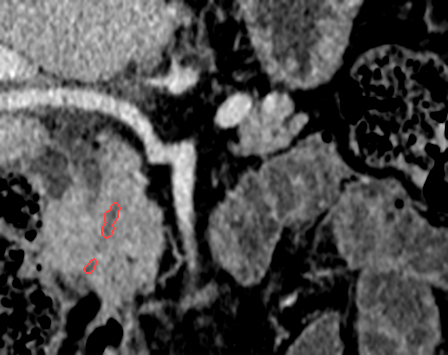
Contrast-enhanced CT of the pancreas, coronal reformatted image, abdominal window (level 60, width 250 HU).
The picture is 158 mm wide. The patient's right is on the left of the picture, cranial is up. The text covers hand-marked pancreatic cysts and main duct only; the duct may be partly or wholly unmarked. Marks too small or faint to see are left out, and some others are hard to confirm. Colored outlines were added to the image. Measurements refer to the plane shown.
The structure outlined in red is the main pancreatic duct. This plane does not pass through a cyst. The main pancreatic duct meets this plane in two places, about 3 mm in caliber.